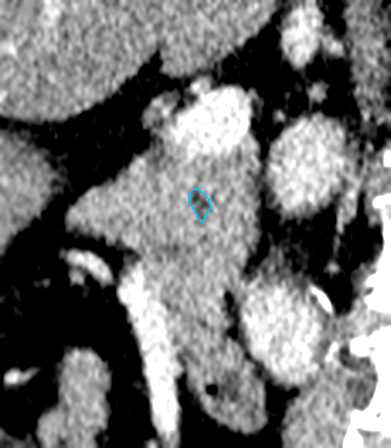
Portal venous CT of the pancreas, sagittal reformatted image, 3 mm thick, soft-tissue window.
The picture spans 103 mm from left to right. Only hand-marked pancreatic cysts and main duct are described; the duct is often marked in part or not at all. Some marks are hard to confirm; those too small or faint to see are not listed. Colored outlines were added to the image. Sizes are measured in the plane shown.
On this image: The blue outline marks the main pancreatic duct. The main pancreatic duct is cut across, about 4 mm wide.
Summary: Main pancreatic duct up to about 4 mm in this view.